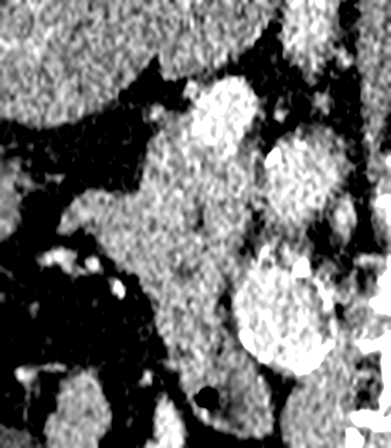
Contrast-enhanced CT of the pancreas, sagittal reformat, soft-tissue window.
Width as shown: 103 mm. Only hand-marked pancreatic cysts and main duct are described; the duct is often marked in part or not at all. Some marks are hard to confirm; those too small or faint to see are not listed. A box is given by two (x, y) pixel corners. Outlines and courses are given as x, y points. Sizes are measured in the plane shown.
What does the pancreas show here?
There is a pancreatic cystic lesion, measuring about 8 x 6 mm on this plane. The main duct crosses this plane, about 4 mm wide. Position of the cyst: (170, 260)-(199, 284). Main duct at (200, 218).